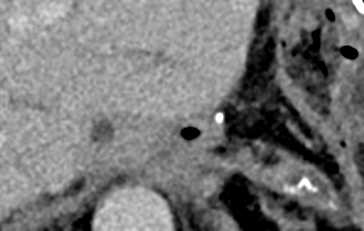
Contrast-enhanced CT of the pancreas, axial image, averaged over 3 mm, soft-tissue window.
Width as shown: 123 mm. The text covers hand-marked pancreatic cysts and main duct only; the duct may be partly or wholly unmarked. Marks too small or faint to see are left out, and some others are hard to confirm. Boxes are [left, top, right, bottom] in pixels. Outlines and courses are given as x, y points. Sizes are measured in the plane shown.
{"cysts": "A cystic lesion is seen in the pancreas; it measures about 13 x 5 mm here.", "position": "The edge of the cyst runs through 298,172 311,172 317,175 325,183 326,193 322,196 318,195 315,189 306,179 295,181 293,176.", "impression": "13 mm cystic lesion in the pancreas."}